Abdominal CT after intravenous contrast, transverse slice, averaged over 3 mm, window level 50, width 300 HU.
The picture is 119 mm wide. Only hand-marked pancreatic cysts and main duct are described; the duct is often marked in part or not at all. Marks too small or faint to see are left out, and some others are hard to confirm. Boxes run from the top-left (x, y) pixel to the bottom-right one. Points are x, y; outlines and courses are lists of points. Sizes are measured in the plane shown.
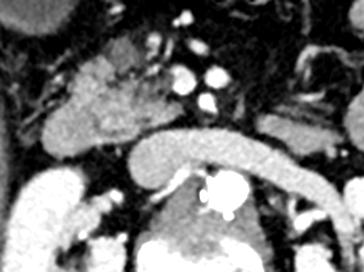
This slice shows a cyst in the pancreas, about 10 by 7 mm. Its attenuation is about 35 HU. Position of the cyst: (110, 41) to (131, 69).